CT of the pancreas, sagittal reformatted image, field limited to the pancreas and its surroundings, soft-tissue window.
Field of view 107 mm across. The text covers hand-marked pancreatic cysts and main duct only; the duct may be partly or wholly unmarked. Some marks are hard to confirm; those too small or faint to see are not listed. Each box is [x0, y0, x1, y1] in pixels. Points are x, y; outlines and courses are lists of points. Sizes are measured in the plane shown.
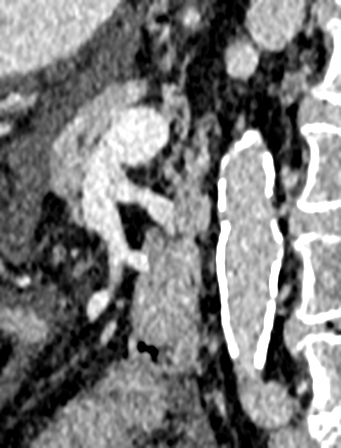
{"cysts": "This plane does not pass through a cyst.", "main duct": "The main duct crosses this plane, about 3 mm in diameter.", "position": "Position of the main duct: (81, 137).", "impression": "Main pancreatic duct up to about 3 mm in this view."}